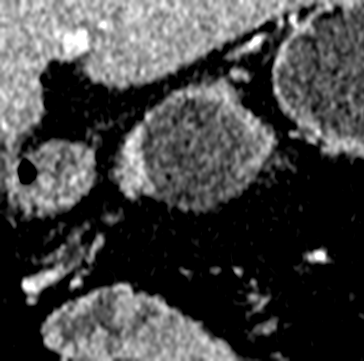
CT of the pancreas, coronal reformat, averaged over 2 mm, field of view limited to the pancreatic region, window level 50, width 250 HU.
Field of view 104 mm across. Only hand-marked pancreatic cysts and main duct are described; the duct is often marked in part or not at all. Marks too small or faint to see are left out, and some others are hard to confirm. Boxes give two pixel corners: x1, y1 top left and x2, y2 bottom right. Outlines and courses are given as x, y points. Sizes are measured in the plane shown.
There is a pancreatic cyst, measuring about 35 by 33 mm on this plane. Its attenuation is about 5 HU. The edge of the cyst runs through 200,96 211,101 237,119 243,134 260,141 261,145 239,169 237,176 238,183 225,199 209,209 193,211 189,209 179,209 171,205 170,201 156,190 148,178 147,169 143,161 141,144 144,135 144,126 155,111 172,105 177,99.